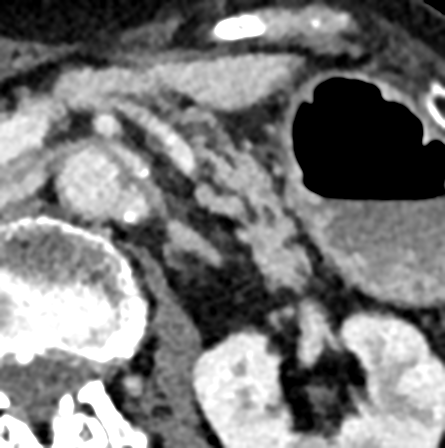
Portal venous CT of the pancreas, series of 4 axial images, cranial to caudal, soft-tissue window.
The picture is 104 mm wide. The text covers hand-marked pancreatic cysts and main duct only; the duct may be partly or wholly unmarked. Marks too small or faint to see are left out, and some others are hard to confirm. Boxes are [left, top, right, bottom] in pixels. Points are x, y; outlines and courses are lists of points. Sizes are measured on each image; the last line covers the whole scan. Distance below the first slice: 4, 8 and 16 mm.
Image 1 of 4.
A cystic lesion is seen in the pancreas; it measures about 6 by 3 mm here. Position of the cyst: [147, 99, 168, 119].
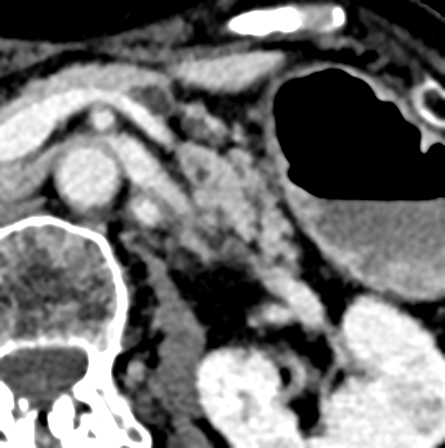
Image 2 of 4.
A cystic lesion is seen in the pancreas; it measures about 10 x 6 mm here. The main duct crosses this plane, about 3 mm in diameter. Position of the cyst: [131, 86, 171, 114]. Position of the main duct: (253, 197).
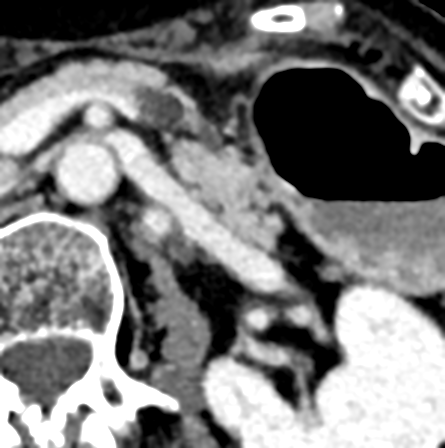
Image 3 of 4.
There is a pancreatic cystic lesion, measuring about 12 x 8 mm on this slice. The main duct is cut in two separate segments on this slice, about 3 mm in diameter. Position of the cyst: [137, 88, 184, 127]. First duct segment at (211, 142). Second duct segment at (253, 204).
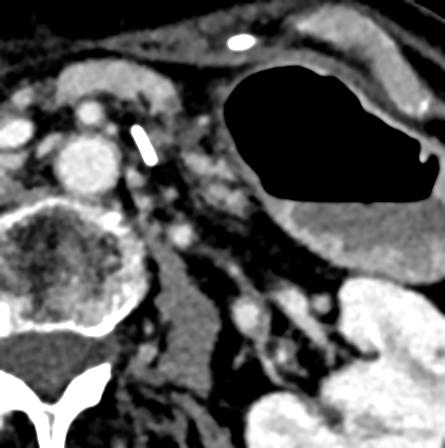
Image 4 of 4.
This slice shows a cystic lesion in the pancreas, about 6 x 4 mm. Cyst: [171, 115, 189, 138].
Conclusion: Largest pancreatic cystic lesion up to 21 mm. The main duct measures up to about 3 mm.